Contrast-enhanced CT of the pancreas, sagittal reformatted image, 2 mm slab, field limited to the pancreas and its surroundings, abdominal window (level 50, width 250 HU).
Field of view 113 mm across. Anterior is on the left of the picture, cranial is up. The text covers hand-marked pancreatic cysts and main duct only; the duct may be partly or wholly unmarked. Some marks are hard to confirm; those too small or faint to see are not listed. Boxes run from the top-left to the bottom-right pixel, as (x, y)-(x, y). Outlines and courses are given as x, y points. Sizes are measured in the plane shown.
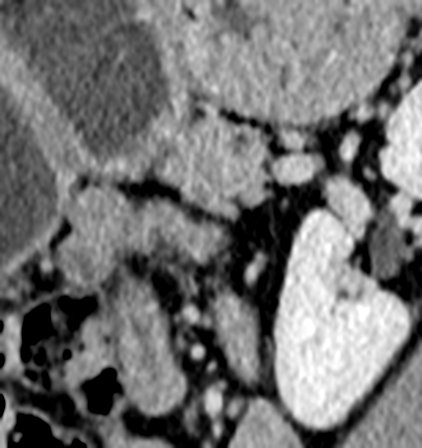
Findings: This plane does not pass through a cyst. The main duct crosses this plane, about 3 mm in diameter. Main duct at (239, 139).
Summary: Main pancreatic duct up to about 3 mm in this view.